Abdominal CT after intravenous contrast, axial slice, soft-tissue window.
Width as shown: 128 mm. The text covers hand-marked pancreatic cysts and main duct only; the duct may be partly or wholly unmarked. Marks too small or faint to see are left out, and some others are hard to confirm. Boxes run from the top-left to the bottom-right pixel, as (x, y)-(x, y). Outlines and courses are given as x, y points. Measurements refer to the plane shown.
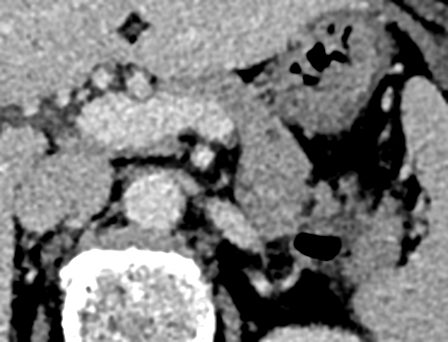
Pancreatic cystic lesion, about 3 mm in this plane. Cyst at (271, 133).